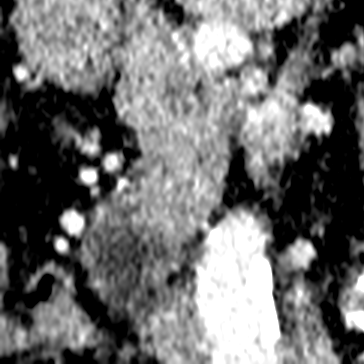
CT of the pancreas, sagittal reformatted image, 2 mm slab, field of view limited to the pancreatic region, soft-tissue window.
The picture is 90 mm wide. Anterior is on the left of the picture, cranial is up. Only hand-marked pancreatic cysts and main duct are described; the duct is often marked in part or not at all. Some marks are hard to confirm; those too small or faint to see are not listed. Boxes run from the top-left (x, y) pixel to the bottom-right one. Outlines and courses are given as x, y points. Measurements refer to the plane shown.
This plane shows a cystic lesion in the pancreas, about 28 x 22 mm. The edge of the cyst runs through 111,222 143,226 146,230 141,236 146,242 172,248 170,253 161,256 152,265 152,295 150,302 154,313 146,322 136,323 109,318 105,306 98,297 98,293 105,287 107,281 93,262 87,242 86,227 90,223.